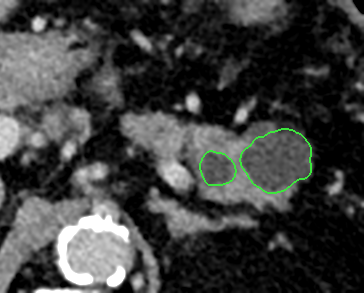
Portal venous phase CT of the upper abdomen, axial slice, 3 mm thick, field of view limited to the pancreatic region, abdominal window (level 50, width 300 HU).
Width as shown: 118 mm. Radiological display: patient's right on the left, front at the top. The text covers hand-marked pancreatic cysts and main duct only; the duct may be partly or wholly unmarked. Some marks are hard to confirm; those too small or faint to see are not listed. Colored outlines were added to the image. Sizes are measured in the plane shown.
Findings: The green outlines mark pancreatic cysts. Two pancreatic cystic lesions are seen on this slice. From left to right on the picture: The first is about 12 x 10 mm. The second measures about 23 by 20 mm. The attenuation of the first is about 0 HU. The attenuation of the second is about 0 HU.
IMPRESSION: Two pancreatic cysts in this view.